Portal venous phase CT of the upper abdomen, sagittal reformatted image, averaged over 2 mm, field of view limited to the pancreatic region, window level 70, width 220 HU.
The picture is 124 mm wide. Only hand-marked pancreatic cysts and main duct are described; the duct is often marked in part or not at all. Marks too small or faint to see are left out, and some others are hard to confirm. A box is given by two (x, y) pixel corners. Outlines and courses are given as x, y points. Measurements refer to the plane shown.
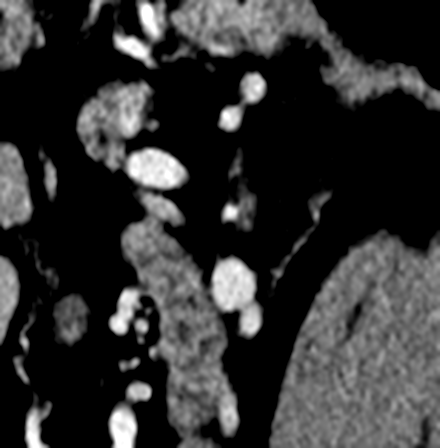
FINDINGS: No pancreatic cyst is seen on this plane. The main duct crosses this plane, about 3 mm in diameter. Main duct at (110, 103).
IMPRESSION: Main duct up to about 3 mm wide where seen.